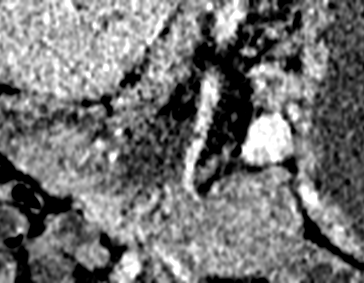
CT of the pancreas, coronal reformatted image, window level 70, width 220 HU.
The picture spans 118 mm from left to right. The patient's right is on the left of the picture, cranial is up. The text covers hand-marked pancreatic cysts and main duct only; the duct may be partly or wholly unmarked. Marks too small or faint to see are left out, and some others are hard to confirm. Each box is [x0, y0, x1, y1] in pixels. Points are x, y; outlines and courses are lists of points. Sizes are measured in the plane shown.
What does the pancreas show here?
A cyst is seen in the pancreas; it measures about 35 x 21 mm here. Its attenuation is about 10 HU. The main duct crosses this plane, about 3 mm wide. Cyst: [100, 116, 190, 196]. Main duct at (272, 83).